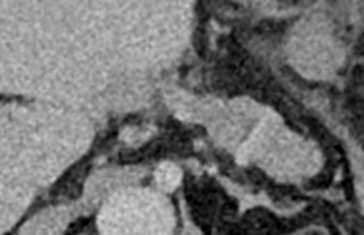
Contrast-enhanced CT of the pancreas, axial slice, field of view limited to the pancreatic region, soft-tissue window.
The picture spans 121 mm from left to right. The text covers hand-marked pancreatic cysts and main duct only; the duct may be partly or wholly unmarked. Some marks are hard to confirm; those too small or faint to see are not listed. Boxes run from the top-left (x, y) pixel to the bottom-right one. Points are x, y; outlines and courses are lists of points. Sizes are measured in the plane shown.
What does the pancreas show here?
There is a pancreatic cystic lesion, measuring about 9 by 6 mm on this slice. Cyst: (239, 117) to (257, 139).